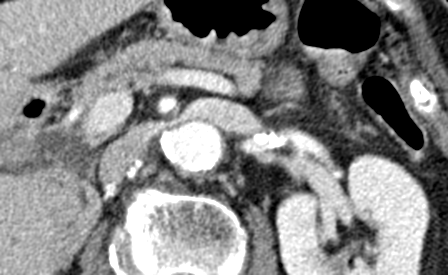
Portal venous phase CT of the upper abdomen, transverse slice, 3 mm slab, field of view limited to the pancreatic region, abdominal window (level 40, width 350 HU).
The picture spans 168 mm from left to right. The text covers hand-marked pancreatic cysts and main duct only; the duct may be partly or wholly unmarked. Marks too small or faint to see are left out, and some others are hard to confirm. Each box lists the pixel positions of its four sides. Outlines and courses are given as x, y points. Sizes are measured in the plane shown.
On this image: This slice does not pass through a cyst. The main duct crosses this plane, about 3 mm in caliber. Position of the main duct: (110, 76).
Impression: Main duct up to about 3 mm wide where seen.